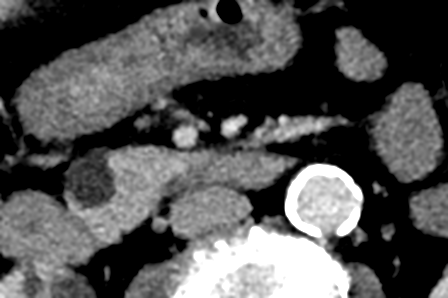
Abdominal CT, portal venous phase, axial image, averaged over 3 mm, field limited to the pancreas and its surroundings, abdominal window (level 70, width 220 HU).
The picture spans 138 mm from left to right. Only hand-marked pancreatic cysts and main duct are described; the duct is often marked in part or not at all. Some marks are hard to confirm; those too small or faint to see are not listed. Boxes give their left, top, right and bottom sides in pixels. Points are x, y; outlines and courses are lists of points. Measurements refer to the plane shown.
Description: There is a pancreatic cystic lesion, measuring about 19 by 16 mm on this slice. It measures about 10 HU. Cyst: left=65, top=149, right=114, bottom=207.
Conclusion: Pancreatic cystic lesion, up to 19 mm.